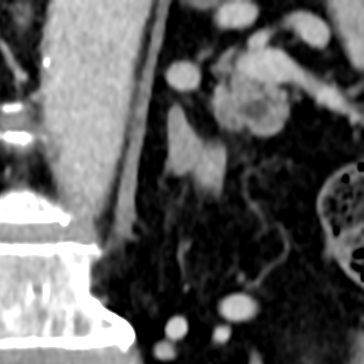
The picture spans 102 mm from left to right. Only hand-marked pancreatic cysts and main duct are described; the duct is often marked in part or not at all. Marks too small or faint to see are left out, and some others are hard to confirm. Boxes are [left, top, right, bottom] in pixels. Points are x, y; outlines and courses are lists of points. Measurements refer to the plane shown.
Portal venous CT of the pancreas, coronal reformatted image, averaged over 2 mm, soft-tissue window.
FINDINGS: This plane shows a cystic lesion in the pancreas, about 7 by 5 mm. Cyst at [241, 106, 266, 123].
IMPRESSION: Pancreatic cystic lesion, up to 7 mm.